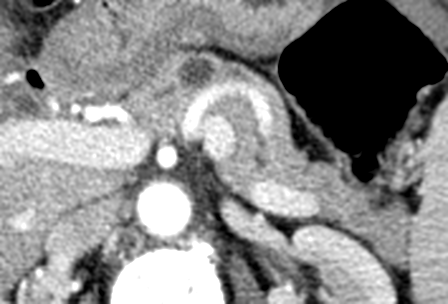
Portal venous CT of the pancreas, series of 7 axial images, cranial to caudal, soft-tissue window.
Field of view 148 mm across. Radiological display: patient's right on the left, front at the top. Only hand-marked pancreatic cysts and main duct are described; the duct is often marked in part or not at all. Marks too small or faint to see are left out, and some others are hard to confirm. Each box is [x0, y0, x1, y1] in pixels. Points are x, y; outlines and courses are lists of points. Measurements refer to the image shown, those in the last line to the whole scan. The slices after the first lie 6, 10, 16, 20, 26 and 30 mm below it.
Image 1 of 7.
A cystic lesion is seen in the pancreas; it measures about 12 x 10 mm here. Its attenuation is about 10 HU; the surrounding tissue measures about 95 HU. The main pancreatic duct meets this plane in four places, about 3 mm in caliber. The edge of the cyst runs through 190,58 204,59 209,62 213,68 213,72 209,78 198,87 191,87 178,77 180,68 184,62. First duct segment: (171, 88). Course of the second duct segment: 230,71 245,78. Position of the third duct segment: (261, 143). Fourth duct segment at (258, 158).
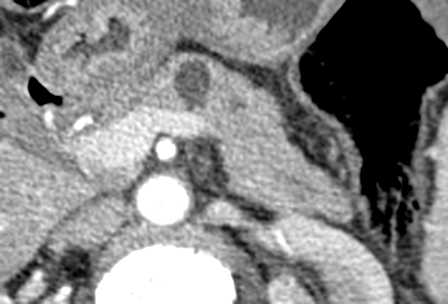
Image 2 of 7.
Pancreatic cystic lesion, about 1.7 x 1.2 cm in this plane. The main duct is cut in three separate segments on this slice, about 3 mm in caliber. The edge of the cyst runs through 193,60 198,60 206,66 209,73 209,87 203,106 196,106 190,109 176,91 174,79 178,67 183,63. First duct segment: (134, 101). Second duct segment at (278, 175). Position of the third duct segment: (291, 180).
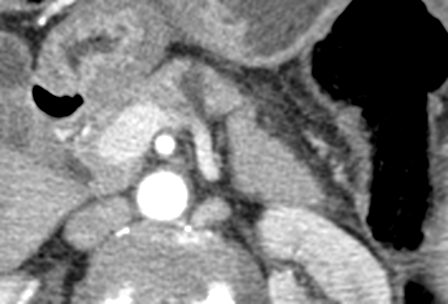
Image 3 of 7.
This slice shows a cystic lesion in the pancreas, about 16 x 9 mm. Its attenuation is about 20 HU; the surrounding tissue measures about 90 HU. The main duct crosses this plane, about 2 mm in diameter. Outline of the cyst: 190,69 200,73 202,76 203,109 201,113 198,114 189,104 177,84 181,74. Position of the main duct: (126, 103).
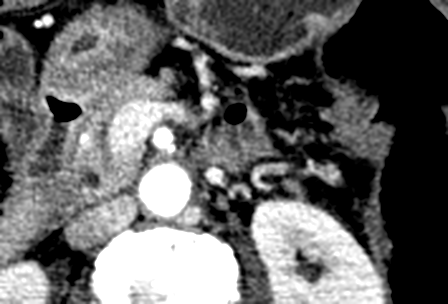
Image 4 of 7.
This slice does not pass through a cyst. The main duct can be followed for about 12 mm on this slice, about 3 mm in caliber. The main duct runs through 103,151 104,125.
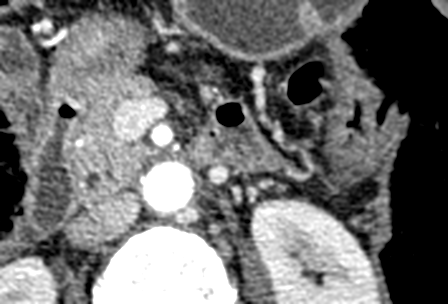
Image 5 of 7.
No pancreatic cyst is seen on this slice. The main duct crosses this plane, about 3 mm in caliber. Main duct: (109, 174).
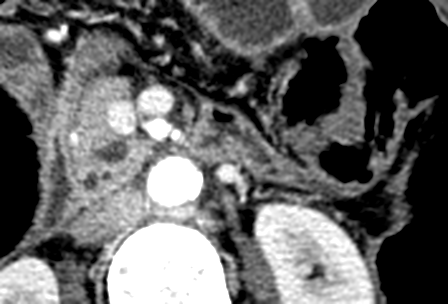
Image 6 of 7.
There is a pancreatic cystic lesion, measuring about 12 x 7 mm on this slice. The main duct crosses this plane, about 3 mm wide. The edge of the cyst runs through 116,141 123,142 126,146 126,152 123,158 109,163 93,154 94,150 104,148. Main duct: (106, 175).
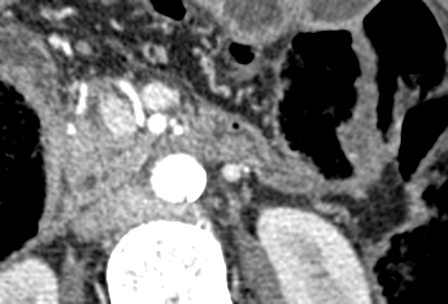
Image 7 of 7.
One pancreatic cystic lesion appears as two separate parts on this slice. From left to right on the picture: The first measures about 4 mm. The second measures about 5 mm. The main duct crosses this plane, about 3 mm in caliber. Position of the first part: (96, 153). Second part: [106, 147, 120, 159]. Position of the main duct: (104, 176).
Summary: Largest pancreatic cystic lesion up to 23 mm. Main pancreatic duct up to about 3 mm.